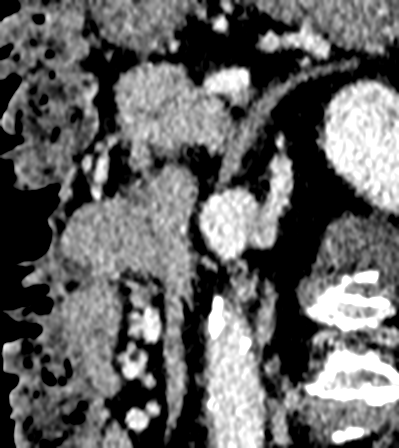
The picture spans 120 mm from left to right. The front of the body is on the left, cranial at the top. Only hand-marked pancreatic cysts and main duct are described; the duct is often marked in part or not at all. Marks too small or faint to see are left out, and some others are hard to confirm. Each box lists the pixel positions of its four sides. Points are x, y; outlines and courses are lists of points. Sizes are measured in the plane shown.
Portal venous CT of the pancreas, sagittal reformat, field limited to the pancreas and its surroundings, window level 70, width 220 HU.
On this image: No pancreatic cyst is seen on this plane. The main duct can be followed for about 11 mm on this plane, about 3 mm in diameter. Course of the main duct: (143, 112) (166, 102).
Conclusion: Main pancreatic duct up to about 3 mm in this view.